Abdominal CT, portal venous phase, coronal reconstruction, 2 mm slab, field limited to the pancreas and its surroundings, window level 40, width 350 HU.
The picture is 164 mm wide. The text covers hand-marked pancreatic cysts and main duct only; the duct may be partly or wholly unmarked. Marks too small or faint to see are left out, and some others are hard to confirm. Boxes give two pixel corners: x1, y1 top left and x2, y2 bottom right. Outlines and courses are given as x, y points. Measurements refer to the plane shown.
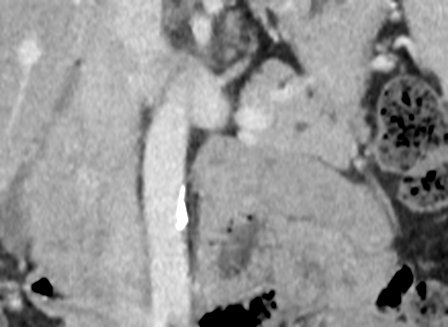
Description: This plane does not pass through a cyst. The main duct crosses this plane, about 3 mm in diameter. Main duct at (299, 127).
Summary: Main pancreatic duct up to about 3 mm in this view.